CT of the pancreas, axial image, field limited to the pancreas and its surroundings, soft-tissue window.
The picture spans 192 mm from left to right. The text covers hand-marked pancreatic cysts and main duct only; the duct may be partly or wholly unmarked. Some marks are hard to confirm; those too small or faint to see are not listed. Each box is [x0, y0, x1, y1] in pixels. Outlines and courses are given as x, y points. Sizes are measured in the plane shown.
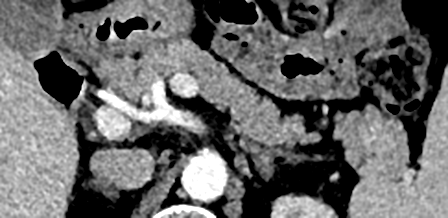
- Cysts: This slice does not pass through a cyst.
- Main duct: The main duct crosses this plane, about 3 mm in caliber.
- Position: Position of the main duct: (137, 72).
- Impression: Main pancreatic duct up to about 3 mm in this view.